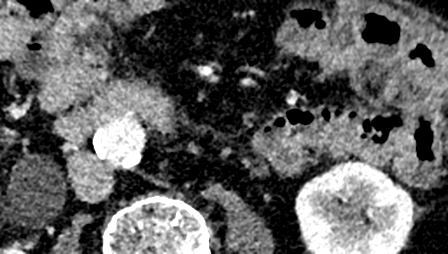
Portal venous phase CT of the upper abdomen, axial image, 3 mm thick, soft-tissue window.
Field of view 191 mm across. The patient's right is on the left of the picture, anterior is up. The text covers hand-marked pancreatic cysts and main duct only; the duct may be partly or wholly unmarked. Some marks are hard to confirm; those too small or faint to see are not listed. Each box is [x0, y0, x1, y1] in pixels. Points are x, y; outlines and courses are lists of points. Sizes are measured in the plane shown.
- Cysts: There is a pancreatic cyst, measuring about 6 by 3 mm on this slice.
- Position: Cyst: [129, 62, 141, 71].
- Impression: Cyst in the pancreas.